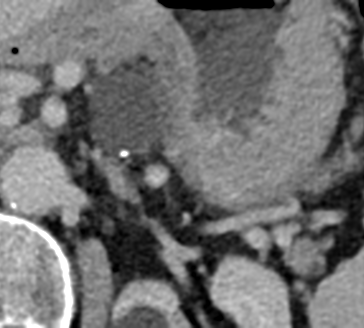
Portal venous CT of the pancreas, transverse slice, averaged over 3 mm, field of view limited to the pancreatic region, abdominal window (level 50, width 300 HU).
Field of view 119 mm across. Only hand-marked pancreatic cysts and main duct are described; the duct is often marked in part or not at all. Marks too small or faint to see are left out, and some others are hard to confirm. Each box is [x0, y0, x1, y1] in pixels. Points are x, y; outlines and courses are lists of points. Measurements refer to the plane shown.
Pancreatic cystic lesion, about 2.8 x 2.2 cm in this plane. It measures about 5 HU. Position of the cyst: [90, 71, 156, 154].